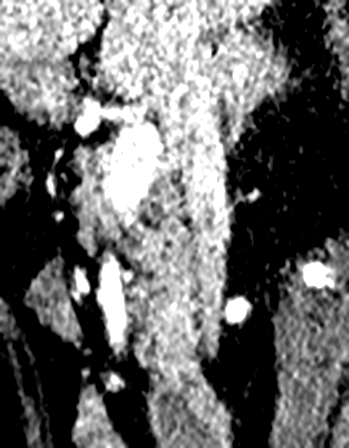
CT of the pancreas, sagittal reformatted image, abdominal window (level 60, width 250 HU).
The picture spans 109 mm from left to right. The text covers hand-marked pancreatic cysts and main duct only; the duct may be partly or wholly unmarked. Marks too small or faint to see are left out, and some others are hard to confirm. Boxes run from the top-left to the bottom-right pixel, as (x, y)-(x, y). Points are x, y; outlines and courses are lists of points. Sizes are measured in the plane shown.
Description: Two pancreatic cystic lesions are seen on this plane. From left to right on the picture: The first measures about 4 mm. The second is about 9 by 7 mm. First cyst at (140, 279). Second cyst at (140, 204)-(167, 232).
Impression: Two pancreatic cysts in this view.